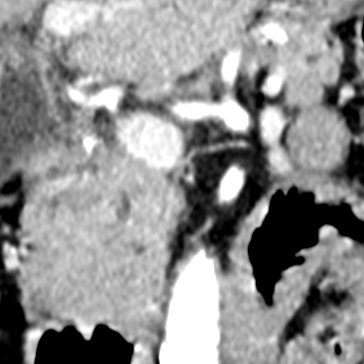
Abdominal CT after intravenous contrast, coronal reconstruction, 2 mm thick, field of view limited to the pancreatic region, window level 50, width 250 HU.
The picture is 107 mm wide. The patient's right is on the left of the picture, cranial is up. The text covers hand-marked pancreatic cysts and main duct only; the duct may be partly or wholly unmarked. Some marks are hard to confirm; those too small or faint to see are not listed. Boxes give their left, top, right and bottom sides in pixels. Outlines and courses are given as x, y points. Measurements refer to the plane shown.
Findings: This plane shows a cystic lesion in the pancreas, about 5 mm. The main duct is cut in two separate segments on this plane, about 3 mm wide. Cyst: (138, 249). Position of the first duct segment: (123, 210). Second duct segment at (310, 58).
Impression: Cystic lesion in the pancreas. Main pancreatic duct up to about 3 mm in this view.